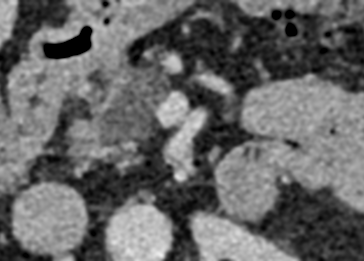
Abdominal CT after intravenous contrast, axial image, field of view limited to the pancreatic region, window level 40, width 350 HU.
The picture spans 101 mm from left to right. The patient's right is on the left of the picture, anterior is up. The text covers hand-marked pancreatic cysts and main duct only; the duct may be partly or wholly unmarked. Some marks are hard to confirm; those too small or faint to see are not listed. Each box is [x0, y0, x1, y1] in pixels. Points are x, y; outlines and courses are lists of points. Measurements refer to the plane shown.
On this image: Pancreatic cystic lesion, about 26 by 15 mm in this plane. It measures about 5 HU. Position of the cyst: [97, 67, 168, 145].
Impression: 26 mm cystic lesion in the pancreas.